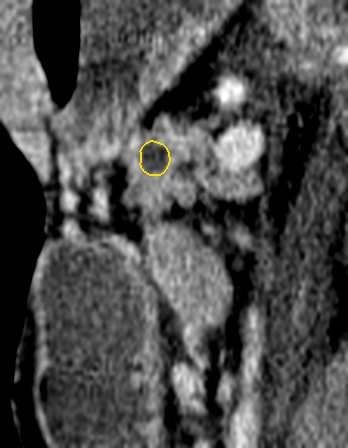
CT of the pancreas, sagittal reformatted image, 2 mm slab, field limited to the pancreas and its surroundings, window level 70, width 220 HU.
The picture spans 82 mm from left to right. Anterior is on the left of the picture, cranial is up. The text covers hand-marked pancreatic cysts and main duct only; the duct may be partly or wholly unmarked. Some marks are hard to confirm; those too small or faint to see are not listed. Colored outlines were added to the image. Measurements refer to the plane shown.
The structure outlined in yellow is a cystic lesion of the pancreas. A cystic lesion is seen in the pancreas; it measures about 8 x 7 mm here. It measures about 10 HU, against about 80 HU in the tissue around it.